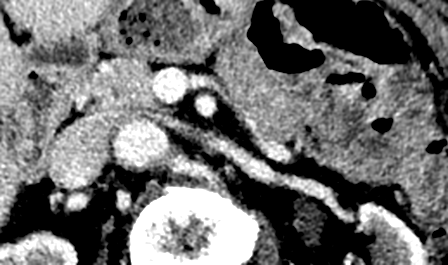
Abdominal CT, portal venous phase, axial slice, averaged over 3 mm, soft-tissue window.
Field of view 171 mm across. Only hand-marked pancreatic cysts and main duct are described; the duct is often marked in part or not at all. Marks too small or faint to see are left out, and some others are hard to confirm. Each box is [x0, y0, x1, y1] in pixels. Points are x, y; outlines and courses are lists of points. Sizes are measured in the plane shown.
{"cysts": "No pancreatic cyst is seen on this slice.", "main duct": "The main duct crosses this plane, about 3 mm wide.", "position": "Main duct: (116, 91).", "impression": "Main duct up to about 3 mm wide where seen."}